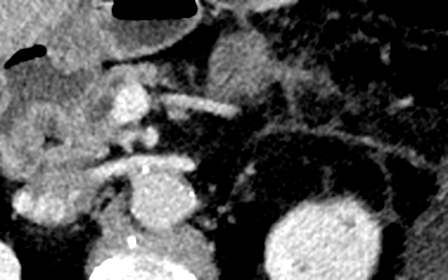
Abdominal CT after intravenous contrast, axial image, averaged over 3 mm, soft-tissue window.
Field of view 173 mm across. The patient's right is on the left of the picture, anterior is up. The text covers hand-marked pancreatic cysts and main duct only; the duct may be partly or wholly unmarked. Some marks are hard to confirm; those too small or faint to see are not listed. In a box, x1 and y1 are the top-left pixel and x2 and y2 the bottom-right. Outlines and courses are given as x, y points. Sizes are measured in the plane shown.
{"main duct": "The main pancreatic duct meets this plane in two places, 4 to 8 mm in caliber.", "position": "Position of the first duct segment: (97, 113). Second duct segment: (116, 82).", "impression": "Main pancreatic duct up to about 8 mm in this view."}